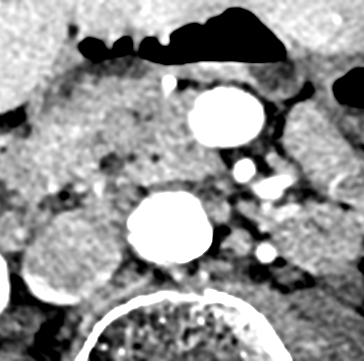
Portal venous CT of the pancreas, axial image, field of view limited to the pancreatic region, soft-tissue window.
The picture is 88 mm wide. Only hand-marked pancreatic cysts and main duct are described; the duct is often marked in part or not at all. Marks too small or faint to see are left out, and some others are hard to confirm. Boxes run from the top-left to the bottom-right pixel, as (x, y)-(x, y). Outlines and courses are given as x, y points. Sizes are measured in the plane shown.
The main duct crosses this plane, about 2 mm in diameter. Main duct: (154, 157).